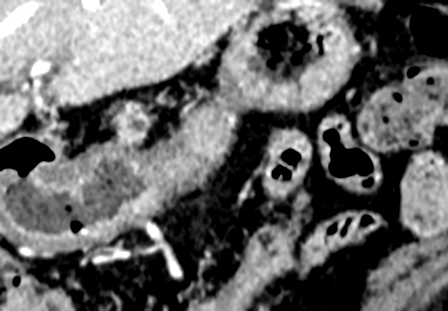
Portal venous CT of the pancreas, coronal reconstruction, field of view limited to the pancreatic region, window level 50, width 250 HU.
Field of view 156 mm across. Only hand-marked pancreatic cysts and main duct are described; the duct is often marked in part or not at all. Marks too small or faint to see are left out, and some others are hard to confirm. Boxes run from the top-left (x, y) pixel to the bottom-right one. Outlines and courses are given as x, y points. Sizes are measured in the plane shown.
FINDINGS: A cyst is seen in the pancreas; it measures about 5 mm here. Cyst: (137, 125).
Summary: 5 mm cyst in the pancreas.